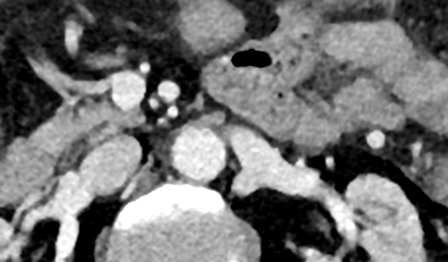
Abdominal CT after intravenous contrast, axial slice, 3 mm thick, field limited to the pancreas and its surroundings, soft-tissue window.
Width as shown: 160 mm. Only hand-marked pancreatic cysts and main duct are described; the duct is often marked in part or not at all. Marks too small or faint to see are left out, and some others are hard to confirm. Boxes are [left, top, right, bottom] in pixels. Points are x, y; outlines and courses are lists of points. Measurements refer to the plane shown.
FINDINGS: This slice does not pass through a cyst. The main pancreatic duct is cut across, about 3 mm in diameter. Main duct: (99, 127).
Impression: Main duct up to about 3 mm wide where seen.